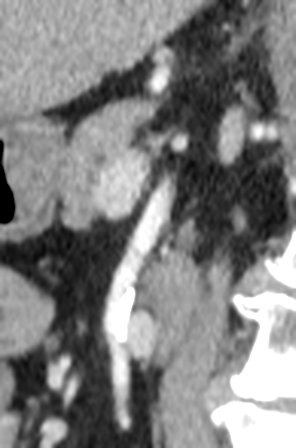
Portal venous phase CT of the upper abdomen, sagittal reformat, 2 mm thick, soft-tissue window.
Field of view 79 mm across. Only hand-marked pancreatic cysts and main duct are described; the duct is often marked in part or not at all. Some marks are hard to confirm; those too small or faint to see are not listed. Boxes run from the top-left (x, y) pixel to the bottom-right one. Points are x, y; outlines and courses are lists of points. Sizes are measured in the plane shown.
On this image: This plane does not pass through a cyst. The main duct crosses this plane, about 3 mm in diameter. Position of the main duct: (99, 159).
Conclusion: Main duct up to about 3 mm wide where seen.